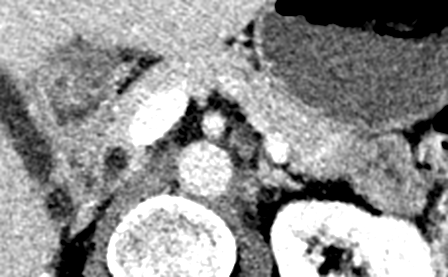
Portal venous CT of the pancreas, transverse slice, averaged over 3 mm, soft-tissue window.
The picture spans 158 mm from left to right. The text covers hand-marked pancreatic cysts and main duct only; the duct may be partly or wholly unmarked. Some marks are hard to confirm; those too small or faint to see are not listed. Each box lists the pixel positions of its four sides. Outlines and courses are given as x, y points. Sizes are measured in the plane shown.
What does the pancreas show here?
This slice does not pass through a cyst. The main pancreatic duct is cut across, about 2 mm in diameter. Main duct at (244, 73).